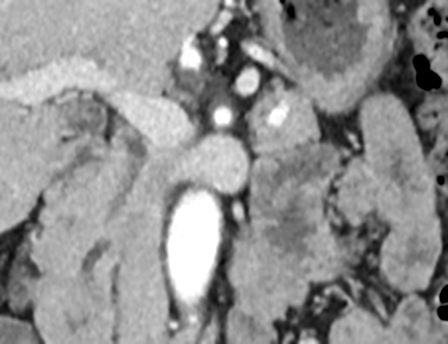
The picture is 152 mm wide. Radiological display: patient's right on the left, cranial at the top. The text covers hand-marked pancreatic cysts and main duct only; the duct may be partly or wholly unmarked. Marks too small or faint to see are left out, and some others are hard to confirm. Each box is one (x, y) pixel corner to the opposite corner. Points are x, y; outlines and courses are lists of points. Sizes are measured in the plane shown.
Abdominal CT after intravenous contrast, coronal reconstruction, 2 mm slab, field limited to the pancreas and its surroundings, soft-tissue window.
This plane does not pass through a cyst. The main pancreatic duct runs in this plane for about 15 mm, about 4 mm wide. The main duct runs through 88,275 102,244.